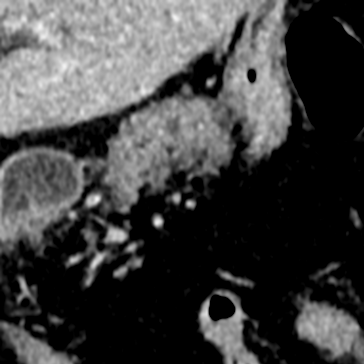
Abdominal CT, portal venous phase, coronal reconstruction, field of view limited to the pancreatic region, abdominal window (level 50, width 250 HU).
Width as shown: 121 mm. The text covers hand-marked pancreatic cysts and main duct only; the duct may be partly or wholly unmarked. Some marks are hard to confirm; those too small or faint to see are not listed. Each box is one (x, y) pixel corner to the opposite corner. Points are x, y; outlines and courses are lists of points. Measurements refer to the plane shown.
{"cysts": "Pancreatic cystic lesion, about 5 mm in this plane.", "measurements": "It lies about 7 mm from the main duct.", "main duct": "The main pancreatic duct is cut across, about 2 mm wide.", "position": "Cyst: (167, 118) to (177, 132). Main duct at (143, 142).", "impression": "5 mm cystic lesion in the pancreas. Main pancreatic duct up to about 2 mm in this view."}